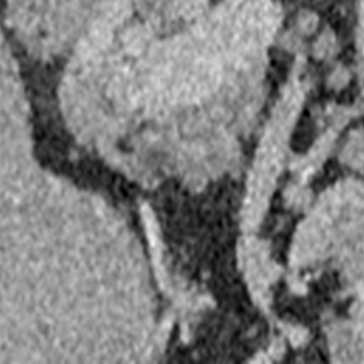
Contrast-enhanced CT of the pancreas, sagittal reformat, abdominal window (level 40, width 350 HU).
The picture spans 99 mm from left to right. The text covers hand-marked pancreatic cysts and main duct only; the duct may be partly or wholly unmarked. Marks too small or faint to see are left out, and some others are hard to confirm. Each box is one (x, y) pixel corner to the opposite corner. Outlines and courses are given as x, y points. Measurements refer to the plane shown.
Pancreatic cystic lesion, about 11 x 10 mm in this plane. Its attenuation is about 5 HU. Position of the cyst: (141, 143) to (175, 179).